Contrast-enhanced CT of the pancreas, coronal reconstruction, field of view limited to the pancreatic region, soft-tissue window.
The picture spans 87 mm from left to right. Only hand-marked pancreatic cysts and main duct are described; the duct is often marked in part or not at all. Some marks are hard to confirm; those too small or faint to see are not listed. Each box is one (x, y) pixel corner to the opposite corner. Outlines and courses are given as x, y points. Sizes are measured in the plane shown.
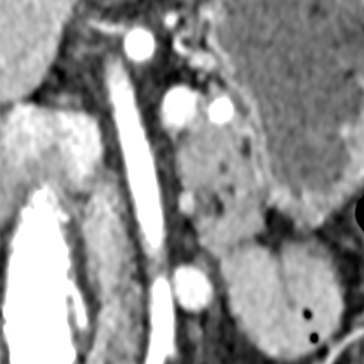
Description: This plane shows a cystic lesion in the pancreas, about 4 mm. The main pancreatic duct is cut across, about 3 mm in diameter. Cyst at (231, 186). Main duct at (224, 168).
Summary: Pancreatic cystic lesion, up to 4 mm. Main duct up to about 3 mm wide where seen.